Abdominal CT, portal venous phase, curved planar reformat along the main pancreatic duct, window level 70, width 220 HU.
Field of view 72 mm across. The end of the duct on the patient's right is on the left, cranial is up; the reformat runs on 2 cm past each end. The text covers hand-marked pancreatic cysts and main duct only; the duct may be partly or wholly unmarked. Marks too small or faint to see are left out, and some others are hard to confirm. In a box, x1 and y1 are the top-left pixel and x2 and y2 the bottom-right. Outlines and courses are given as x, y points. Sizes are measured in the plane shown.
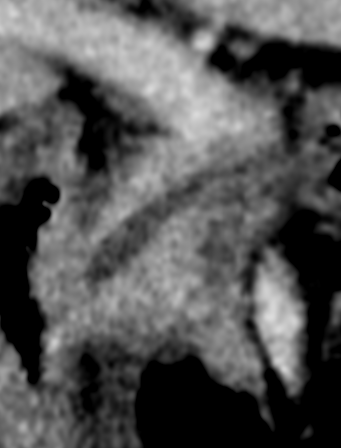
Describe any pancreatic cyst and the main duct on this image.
A 45 mm stretch of the main pancreatic duct lies in the plane, 3 to 5 mm in diameter. Course of the main duct: 93,286 116,254 142,222 168,205 203,178 245,166.